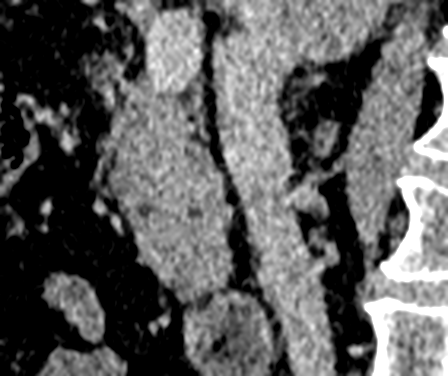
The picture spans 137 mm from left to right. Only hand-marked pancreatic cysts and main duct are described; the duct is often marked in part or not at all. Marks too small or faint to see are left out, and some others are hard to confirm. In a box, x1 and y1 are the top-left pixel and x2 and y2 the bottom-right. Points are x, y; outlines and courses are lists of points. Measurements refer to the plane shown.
Abdominal CT, portal venous phase, sagittal reconstruction, soft-tissue window.
This plane shows a cystic lesion in the pancreas, about 5 mm. Position of the cyst: (144, 211).